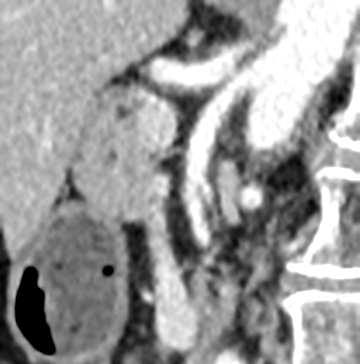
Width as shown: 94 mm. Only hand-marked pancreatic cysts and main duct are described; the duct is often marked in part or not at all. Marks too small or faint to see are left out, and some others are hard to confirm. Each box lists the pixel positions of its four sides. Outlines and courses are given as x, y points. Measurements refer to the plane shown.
Abdominal CT, portal venous phase, sagittal reformat, field limited to the pancreas and its surroundings, soft-tissue window.
This plane shows a cystic lesion in the pancreas, about 5 mm. The distance from it to the main pancreatic duct is about 8 mm. The main pancreatic duct is cut across, about 3 mm in diameter. Cyst: (122, 114). Main duct: (112, 154).